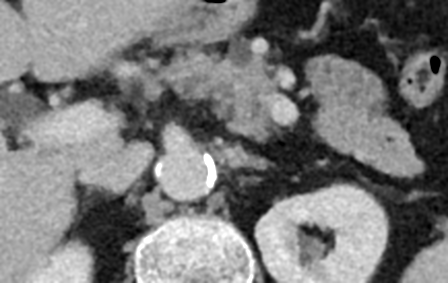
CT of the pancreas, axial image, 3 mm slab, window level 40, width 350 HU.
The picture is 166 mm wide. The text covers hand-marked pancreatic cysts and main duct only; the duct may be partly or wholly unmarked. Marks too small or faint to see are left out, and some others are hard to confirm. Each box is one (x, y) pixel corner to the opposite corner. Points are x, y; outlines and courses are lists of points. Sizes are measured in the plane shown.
- Cysts: Pancreatic cystic lesion, about 11 by 8 mm in this plane.
- Measurements: It measures about 0 HU.
- Position: Cyst: (230, 38) to (249, 64).
- Impression: Cystic lesion in the pancreas.